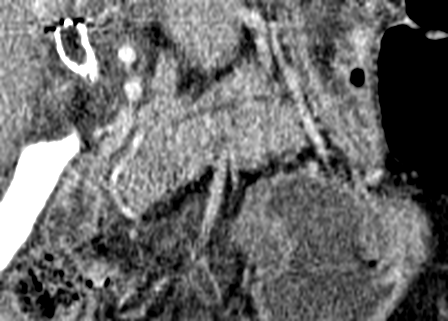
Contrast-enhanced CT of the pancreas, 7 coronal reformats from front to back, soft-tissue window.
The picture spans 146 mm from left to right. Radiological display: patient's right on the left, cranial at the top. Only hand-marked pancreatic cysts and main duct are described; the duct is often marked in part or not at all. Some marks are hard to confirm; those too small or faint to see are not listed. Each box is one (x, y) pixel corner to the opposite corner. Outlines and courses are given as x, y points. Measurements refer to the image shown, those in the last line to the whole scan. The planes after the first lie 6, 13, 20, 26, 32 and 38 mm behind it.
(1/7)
This plane does not pass through a cyst. The main pancreatic duct can be followed for about 25 mm in one stretch, and one shorter segment is also cut; it is about 2 mm in caliber. The first duct segment runs through 175,123 199,112 215,109 240,102. Second duct segment: (263, 99).
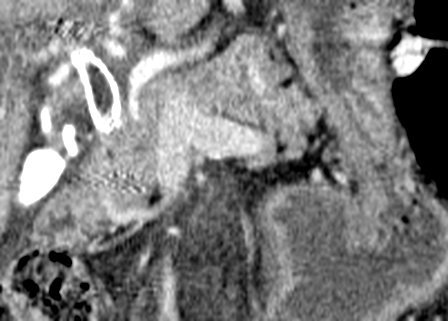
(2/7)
This plane does not pass through a cyst. The main pancreatic duct meets this plane in two places, about 2 mm in diameter. Position of the first duct segment: (140, 148). Second duct segment at (292, 103).
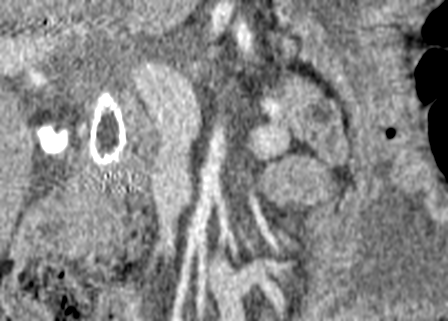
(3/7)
This plane shows a cystic lesion in the pancreas, about 9 by 8 mm. It measures about 5 HU, against about 75 HU in the tissue around it. The main pancreatic duct is cut across, about 3 mm in diameter. Cyst: (309, 102) to (333, 124). Position of the main duct: (135, 148).
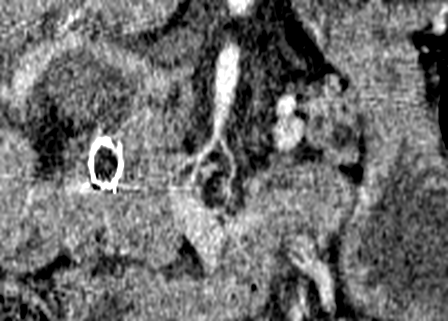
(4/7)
This plane shows a cystic lesion in the pancreas, about 9 by 8 mm. The main duct crosses this plane, about 3 mm wide. Cyst at (331, 125) to (358, 146). Main duct: (138, 152).
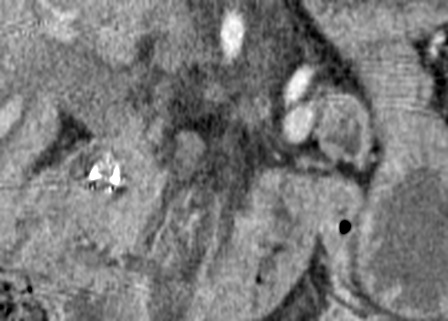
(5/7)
This plane shows a cystic lesion in the pancreas, about 1.3 x 1.1 cm. Position of the cyst: (328, 120) to (360, 156).
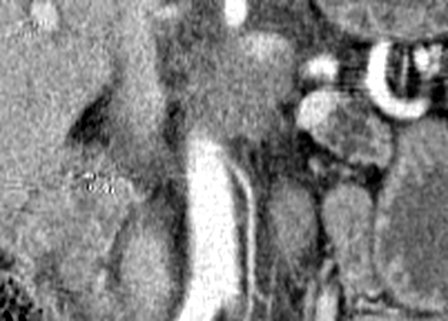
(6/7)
There is a pancreatic cystic lesion, measuring about 20 x 15 mm on this plane. Position of the cyst: (325, 99) to (376, 155).
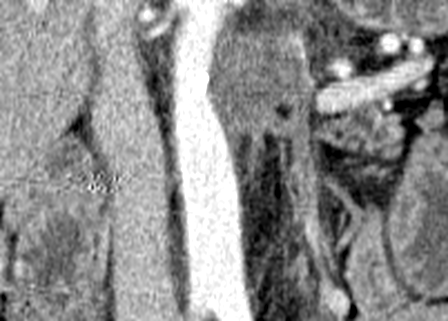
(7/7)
One pancreatic cystic lesion appears as two separate parts on this plane. They are listed from left to right on the picture. The first measures about 4 mm. The second measures about 13 x 6 mm. Position of the first part: (337, 134). Outline of the second part: 357,114 370,119 372,121 372,126 375,129 384,127 387,132 385,139 379,142 373,141 361,126 354,123 353,117.
Impression: Two pancreatic cysts; the largest measures up to 30 mm. The main duct measures up to about 3 mm.